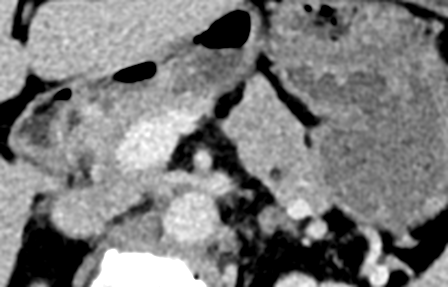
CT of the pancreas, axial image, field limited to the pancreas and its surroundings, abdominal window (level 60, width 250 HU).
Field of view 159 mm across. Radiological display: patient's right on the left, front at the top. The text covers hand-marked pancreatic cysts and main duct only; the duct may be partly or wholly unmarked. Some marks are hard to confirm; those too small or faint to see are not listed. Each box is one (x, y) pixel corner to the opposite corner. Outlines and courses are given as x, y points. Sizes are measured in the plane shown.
- Cysts: There is a pancreatic cystic lesion, measuring about 5 mm on this slice.
- Position: Position of the cyst: (275, 174).
- Impression: Pancreatic cystic lesion.